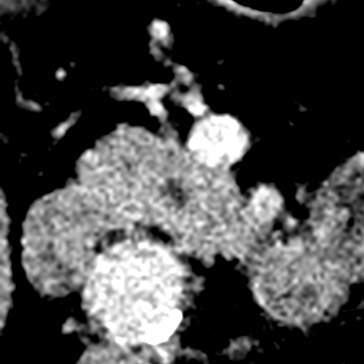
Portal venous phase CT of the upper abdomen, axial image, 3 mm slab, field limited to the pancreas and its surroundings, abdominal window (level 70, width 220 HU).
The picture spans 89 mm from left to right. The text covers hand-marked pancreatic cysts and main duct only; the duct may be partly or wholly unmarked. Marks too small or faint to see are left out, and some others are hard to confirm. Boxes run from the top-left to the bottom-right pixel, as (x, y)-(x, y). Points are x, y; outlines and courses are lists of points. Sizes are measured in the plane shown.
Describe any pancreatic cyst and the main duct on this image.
Pancreatic cyst, about 8 by 6 mm in this plane. Outline of the cyst: (168, 178) (178, 180) (185, 192) (185, 203) (180, 208) (172, 205) (160, 193) (160, 186).